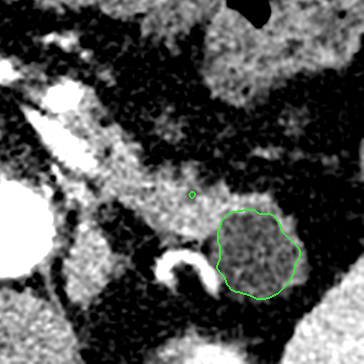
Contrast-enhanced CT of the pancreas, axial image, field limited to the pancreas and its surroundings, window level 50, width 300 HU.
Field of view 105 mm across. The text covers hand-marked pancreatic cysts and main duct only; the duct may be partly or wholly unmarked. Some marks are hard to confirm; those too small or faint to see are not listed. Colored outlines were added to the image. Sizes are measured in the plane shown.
Description: The green outline marks a pancreatic cyst. This slice shows a cystic lesion in the pancreas, about 2.7 x 2.2 cm. Its attenuation is about 0 HU.
IMPRESSION: 27 mm cystic lesion in the pancreas.